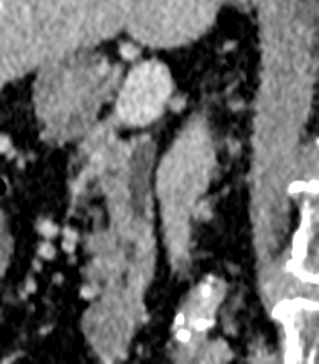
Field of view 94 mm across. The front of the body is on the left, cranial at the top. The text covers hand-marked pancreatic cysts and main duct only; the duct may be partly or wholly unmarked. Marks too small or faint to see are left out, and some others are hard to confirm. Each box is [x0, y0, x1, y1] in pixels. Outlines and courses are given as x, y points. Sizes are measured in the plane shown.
Portal venous CT of the pancreas, sagittal reconstruction, field of view limited to the pancreatic region, soft-tissue window.
- Cysts: This plane shows a cystic lesion in the pancreas, about 4 mm.
- Position: Cyst: (101, 281).
- Impression: Pancreatic cystic lesion.